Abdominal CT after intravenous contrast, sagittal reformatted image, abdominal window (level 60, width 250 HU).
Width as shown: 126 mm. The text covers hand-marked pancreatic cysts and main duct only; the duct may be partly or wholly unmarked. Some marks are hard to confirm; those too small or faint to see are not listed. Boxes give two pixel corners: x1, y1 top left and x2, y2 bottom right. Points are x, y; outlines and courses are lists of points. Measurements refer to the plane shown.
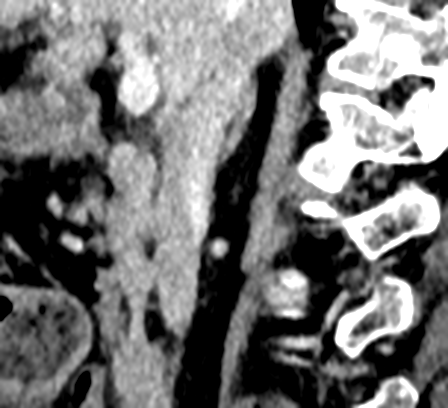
This plane shows a cystic lesion in the pancreas, about 7 by 5 mm. Cyst: x1=80 y1=174 x2=105 y2=192.